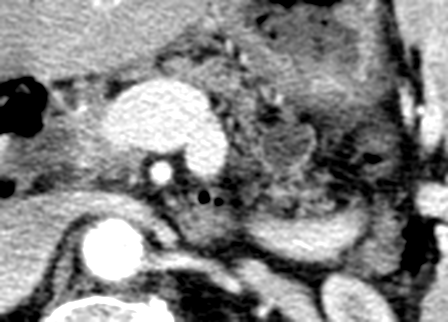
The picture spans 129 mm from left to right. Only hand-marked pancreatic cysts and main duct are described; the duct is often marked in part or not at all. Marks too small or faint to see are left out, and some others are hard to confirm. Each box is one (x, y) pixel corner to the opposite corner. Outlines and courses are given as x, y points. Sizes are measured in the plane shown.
Portal venous phase CT of the upper abdomen, axial slice, 3 mm thick, field of view limited to the pancreatic region, soft-tissue window.
- Cysts: This slice shows a cyst in the pancreas, about 1.5 x 1.2 cm.
- Measurements: It measures about 5 HU.
- Position: Cyst: (262, 124) to (310, 165).
- Impression: Pancreatic cyst, up to 15 mm.